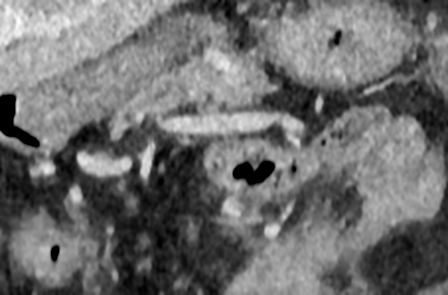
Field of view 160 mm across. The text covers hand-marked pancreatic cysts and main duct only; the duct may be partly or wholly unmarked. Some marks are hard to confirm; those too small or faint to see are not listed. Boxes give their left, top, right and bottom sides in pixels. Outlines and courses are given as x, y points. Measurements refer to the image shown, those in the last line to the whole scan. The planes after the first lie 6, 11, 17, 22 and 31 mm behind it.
Portal venous CT of the pancreas, 6 coronal reformats from front to back, soft-tissue window.
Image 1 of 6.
Pancreatic cyst, about 4 mm in this plane. An 8 mm stretch of the main pancreatic duct lies in the plane, about 2 mm in diameter. Cyst at (127, 116). Course of the main duct: (155, 96) (167, 91).
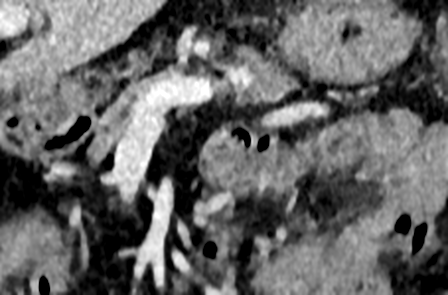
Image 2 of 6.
A cyst is seen in the pancreas; it measures about 4 mm here. The main duct crosses this plane, about 3 mm in caliber. Cyst at (106, 129). Main duct at (124, 111).
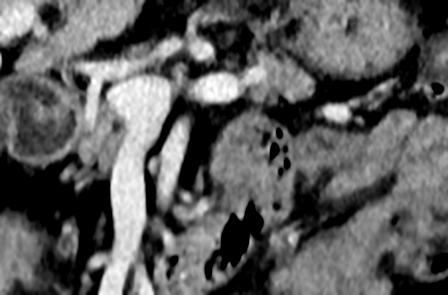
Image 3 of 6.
This plane does not pass through a cyst. The main pancreatic duct is cut across, about 3 mm in diameter. Main duct: (116, 125).
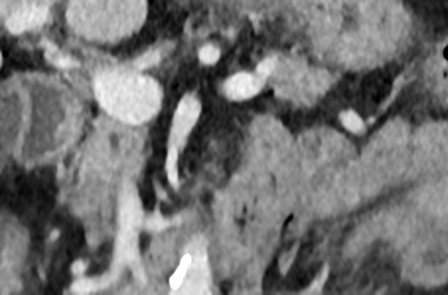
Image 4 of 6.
No pancreatic cyst is seen on this plane. The main pancreatic duct is cut across, about 3 mm in diameter. Main duct at (114, 140).
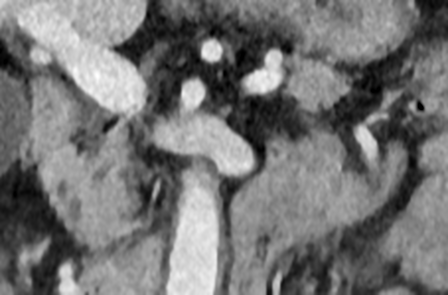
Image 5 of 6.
There is a pancreatic cyst, measuring about 10 x 4 mm on this plane. The main pancreatic duct is cut across, about 3 mm in diameter. The edge of the cyst runs through (74, 196) (79, 200) (80, 210) (78, 219) (73, 224) (69, 212) (69, 207). Main duct at (100, 175).
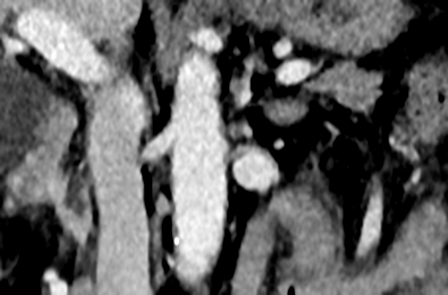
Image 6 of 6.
No pancreatic cyst is seen on this plane. The main duct crosses this plane, about 4 mm in diameter. Main duct at (78, 200).
Impression: Three pancreatic cysts; the largest measures up to 12 mm. Main pancreatic duct up to about 4 mm.